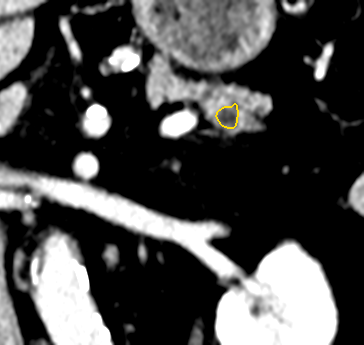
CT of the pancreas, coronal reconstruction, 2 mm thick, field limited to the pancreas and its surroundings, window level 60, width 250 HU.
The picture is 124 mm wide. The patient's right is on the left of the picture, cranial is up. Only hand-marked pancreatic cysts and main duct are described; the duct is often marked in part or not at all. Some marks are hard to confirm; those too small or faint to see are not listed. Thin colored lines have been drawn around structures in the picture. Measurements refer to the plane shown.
FINDINGS: The yellow outline marks a pancreatic cyst. This plane shows a cystic lesion in the pancreas, about 8 by 7 mm. Its attenuation is about 10 HU; the surrounding tissue measures about 90 HU.
Impression: Cystic lesion in the pancreas.